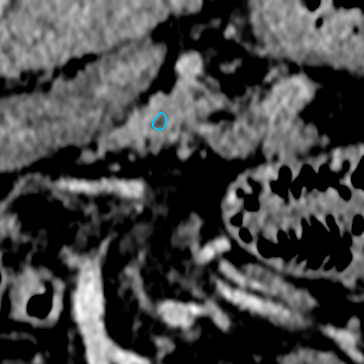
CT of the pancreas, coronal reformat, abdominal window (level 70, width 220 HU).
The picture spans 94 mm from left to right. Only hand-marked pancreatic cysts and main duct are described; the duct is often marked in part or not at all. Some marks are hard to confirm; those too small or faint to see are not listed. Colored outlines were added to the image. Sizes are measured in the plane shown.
The blue outline marks a pancreatic cyst. This plane shows a cyst in the pancreas, about 4 mm.